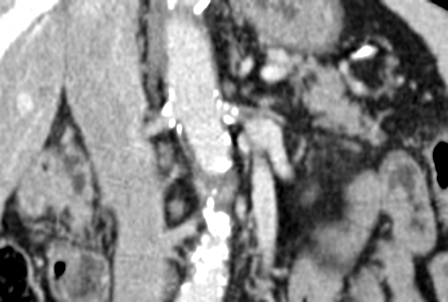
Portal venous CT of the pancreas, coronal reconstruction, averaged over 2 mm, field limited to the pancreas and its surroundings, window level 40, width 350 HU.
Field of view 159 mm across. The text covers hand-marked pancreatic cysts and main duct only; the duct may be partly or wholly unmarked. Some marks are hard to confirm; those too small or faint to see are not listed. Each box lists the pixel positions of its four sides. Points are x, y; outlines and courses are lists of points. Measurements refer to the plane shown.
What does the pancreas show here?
A cyst is seen in the pancreas; it measures about 11 x 6 mm here. Cyst at left=62, top=156, right=82, bottom=183.